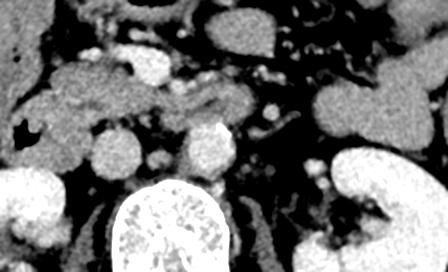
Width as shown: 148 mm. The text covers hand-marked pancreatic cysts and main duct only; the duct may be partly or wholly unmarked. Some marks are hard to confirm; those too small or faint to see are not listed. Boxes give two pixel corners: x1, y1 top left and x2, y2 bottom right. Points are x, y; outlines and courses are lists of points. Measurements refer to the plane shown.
Portal venous CT of the pancreas, axial image, averaged over 3 mm, soft-tissue window.
FINDINGS: No pancreatic cyst is seen on this slice. The main duct crosses this plane, about 4 mm in caliber. Position of the main duct: (89, 104).
Summary: Main duct up to about 4 mm wide where seen.